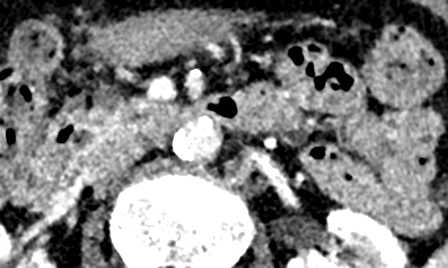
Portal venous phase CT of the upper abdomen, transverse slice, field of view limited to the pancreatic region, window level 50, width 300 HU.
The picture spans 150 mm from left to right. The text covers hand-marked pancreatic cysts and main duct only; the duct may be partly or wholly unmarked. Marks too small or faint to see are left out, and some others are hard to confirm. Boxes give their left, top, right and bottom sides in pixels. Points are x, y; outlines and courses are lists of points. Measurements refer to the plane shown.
{"cysts": "This slice shows a cyst in the pancreas, about 8 x 7 mm.", "position": "Cyst at left=97, top=90, right=119, bottom=111.", "impression": "Pancreatic cyst."}